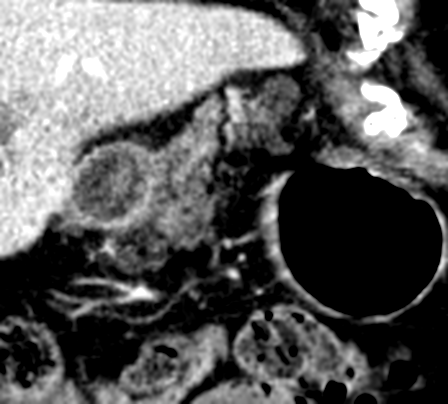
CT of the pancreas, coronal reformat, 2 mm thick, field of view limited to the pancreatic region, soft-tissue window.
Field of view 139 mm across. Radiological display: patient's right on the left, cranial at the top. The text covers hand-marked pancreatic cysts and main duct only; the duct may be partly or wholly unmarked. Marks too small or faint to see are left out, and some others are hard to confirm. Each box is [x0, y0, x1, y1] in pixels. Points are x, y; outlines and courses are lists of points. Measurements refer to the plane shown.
- Cysts: This plane shows a cyst in the pancreas, about 13 by 12 mm.
- Measurements: Its attenuation is about 0 HU.
- Position: Position of the cyst: [259, 75, 298, 114].
- Impression: Pancreatic cyst.